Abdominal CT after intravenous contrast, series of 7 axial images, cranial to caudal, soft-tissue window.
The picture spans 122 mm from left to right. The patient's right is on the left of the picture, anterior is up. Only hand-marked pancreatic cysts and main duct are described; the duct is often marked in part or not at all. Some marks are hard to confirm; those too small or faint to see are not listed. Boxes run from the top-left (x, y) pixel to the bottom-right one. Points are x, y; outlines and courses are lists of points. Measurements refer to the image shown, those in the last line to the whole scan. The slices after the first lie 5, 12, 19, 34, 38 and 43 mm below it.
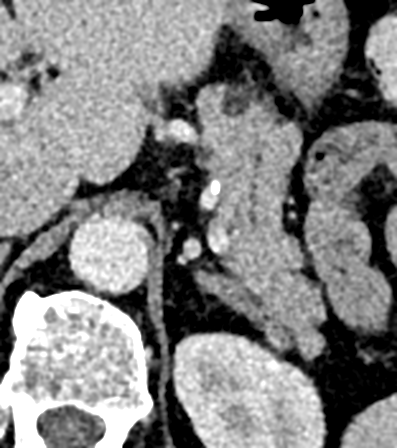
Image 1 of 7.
Pancreatic cyst, about 11 by 9 mm in this plane. The main duct is cut in two separate segments on this slice, about 3 mm in caliber. Cyst at (221, 84) to (251, 116). First duct segment at (258, 157). Course of the second duct segment: 253,190 253,219.
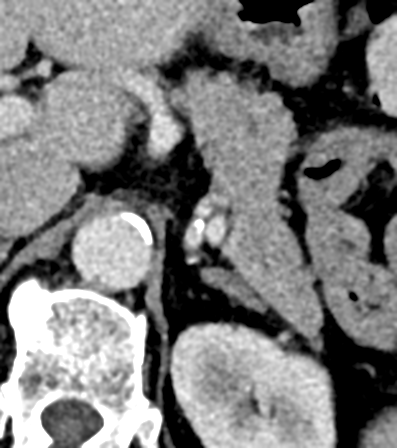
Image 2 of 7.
The main pancreatic duct is cut across, about 3 mm in diameter. Main duct: (251, 123).
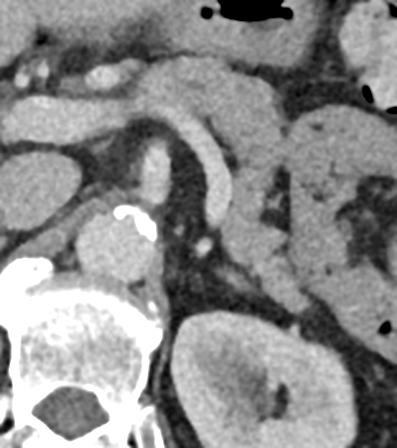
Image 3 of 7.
No pancreatic cyst is seen on this slice. The main duct crosses this plane, about 3 mm wide. Position of the main duct: (189, 84).
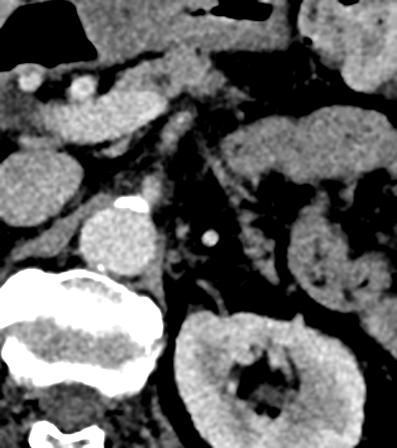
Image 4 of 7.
No pancreatic cyst is seen on this slice. The main pancreatic duct is cut across, about 4 mm in caliber. Position of the main duct: (161, 80).
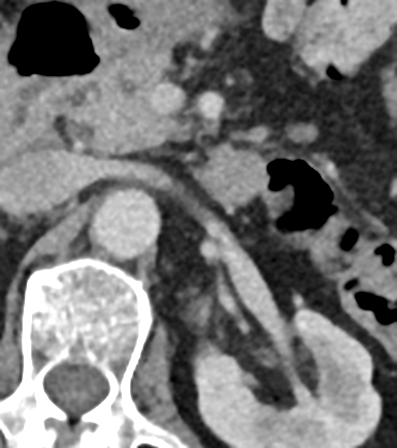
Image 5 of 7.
No pancreatic cyst is seen on this slice. The main pancreatic duct is cut across, about 4 mm in caliber. Position of the main duct: (127, 87).
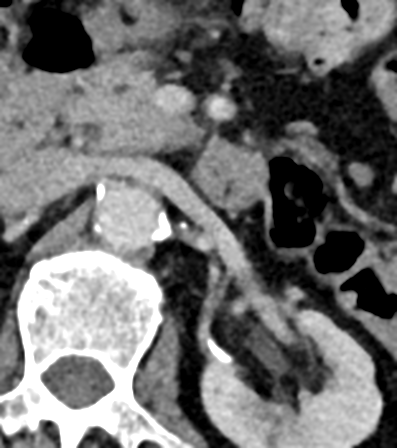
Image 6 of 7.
No pancreatic cyst is seen on this slice. The main pancreatic duct is cut across, about 4 mm in diameter. Position of the main duct: (121, 88).
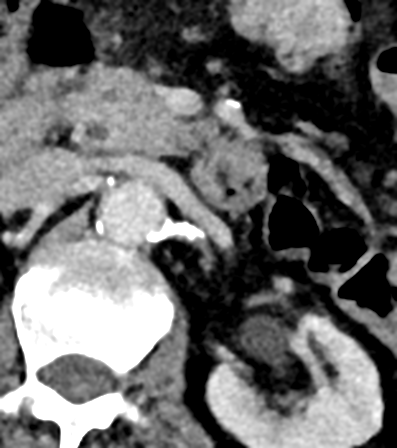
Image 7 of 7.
This slice does not pass through a cyst. The main duct crosses this plane, about 2 mm wide. Position of the main duct: (110, 93).
IMPRESSION: Pancreatic cyst, up to 12 mm. Main pancreatic duct up to about 4 mm.